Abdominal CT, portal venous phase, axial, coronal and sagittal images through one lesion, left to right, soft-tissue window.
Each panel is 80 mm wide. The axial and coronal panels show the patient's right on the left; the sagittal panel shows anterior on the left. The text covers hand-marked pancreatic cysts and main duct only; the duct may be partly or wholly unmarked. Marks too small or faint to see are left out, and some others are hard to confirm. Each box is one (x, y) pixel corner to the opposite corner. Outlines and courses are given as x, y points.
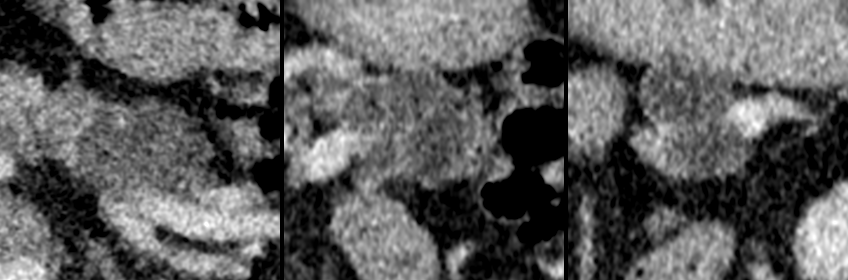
Findings: All three panels show a cystic lesion in the pancreas. Dimensions on these planes: 40 (transverse) x 30 (AP) x 34 (craniocaudal) mm. Its volume is about 14 mL. It measures about 10 HU. Cyst on the axial panel: (75, 98) to (215, 204). Cyst on the coronal panel: (340, 70) to (481, 177). Cyst on the sagittal panel at (641, 54) to (743, 171).
Conclusion: 40 mm cystic lesion in the pancreas.